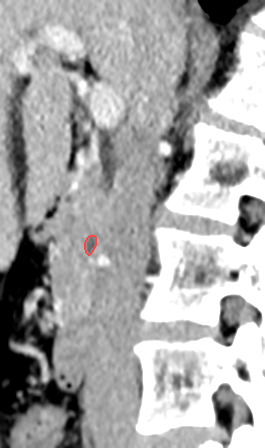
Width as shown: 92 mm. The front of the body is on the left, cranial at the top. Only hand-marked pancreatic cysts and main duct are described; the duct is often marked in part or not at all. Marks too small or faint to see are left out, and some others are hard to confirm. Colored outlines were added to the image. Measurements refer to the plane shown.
Portal venous phase CT of the upper abdomen, sagittal reformat, 2 mm thick, field of view limited to the pancreatic region, window level 50, width 250 HU.
FINDINGS: The red outline marks the main pancreatic duct. This plane does not pass through a cyst. The main pancreatic duct is cut across, about 3 mm in caliber.
Conclusion: Main duct up to about 3 mm wide where seen.